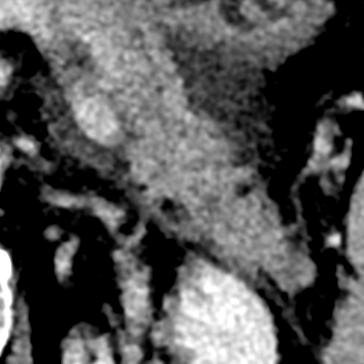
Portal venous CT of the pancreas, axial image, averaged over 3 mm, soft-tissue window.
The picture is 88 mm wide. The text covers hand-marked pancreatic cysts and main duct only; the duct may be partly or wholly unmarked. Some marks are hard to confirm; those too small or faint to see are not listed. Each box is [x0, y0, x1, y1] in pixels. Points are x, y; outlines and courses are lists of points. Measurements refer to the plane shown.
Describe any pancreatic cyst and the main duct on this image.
This slice shows a cyst in the pancreas, about 4 mm. Cyst: (211, 203).